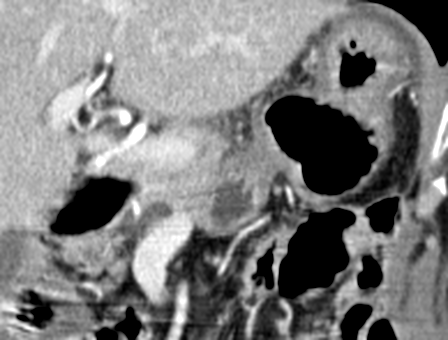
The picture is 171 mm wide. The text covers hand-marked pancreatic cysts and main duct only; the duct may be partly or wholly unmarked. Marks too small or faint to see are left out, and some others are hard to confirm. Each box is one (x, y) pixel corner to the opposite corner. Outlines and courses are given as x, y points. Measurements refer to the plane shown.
Contrast-enhanced CT of the pancreas, coronal reformatted image, averaged over 3 mm, field limited to the pancreas and its surroundings, abdominal window (level 40, width 350 HU).
Description: Pancreatic cystic lesion, about 21 by 8 mm in this plane. Its attenuation is about 15 HU. The main pancreatic duct is cut across, about 2 mm wide. The edge of the cyst runs through 157,201 164,201 171,210 170,213 157,215 152,221 144,225 143,229 134,239 128,239 125,237 120,230 120,226 126,221 138,216. Position of the main duct: (201, 155).
Summary: Pancreatic cystic lesion. Main pancreatic duct up to about 2 mm in this view.